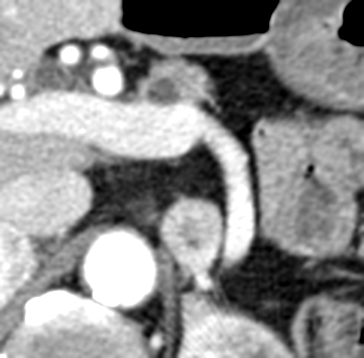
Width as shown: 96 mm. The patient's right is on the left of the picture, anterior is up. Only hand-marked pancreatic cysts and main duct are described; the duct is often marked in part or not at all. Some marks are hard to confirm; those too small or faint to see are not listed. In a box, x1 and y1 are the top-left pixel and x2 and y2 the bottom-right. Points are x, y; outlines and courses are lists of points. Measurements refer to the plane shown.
Portal venous phase CT of the upper abdomen, axial image, 3 mm slab, field limited to the pancreas and its surroundings, soft-tissue window.
FINDINGS: This slice shows a cystic lesion in the pancreas, about 8 x 7 mm. Its attenuation is about 20 HU. The edge of the cyst runs through 159,78 170,79 173,82 178,93 178,98 174,102 157,102 149,98 148,90 152,83.
IMPRESSION: Pancreatic cystic lesion.